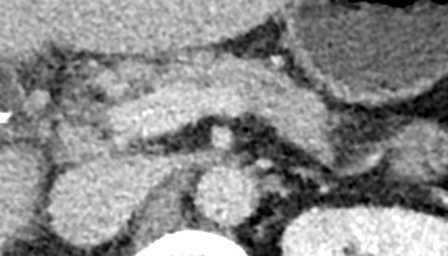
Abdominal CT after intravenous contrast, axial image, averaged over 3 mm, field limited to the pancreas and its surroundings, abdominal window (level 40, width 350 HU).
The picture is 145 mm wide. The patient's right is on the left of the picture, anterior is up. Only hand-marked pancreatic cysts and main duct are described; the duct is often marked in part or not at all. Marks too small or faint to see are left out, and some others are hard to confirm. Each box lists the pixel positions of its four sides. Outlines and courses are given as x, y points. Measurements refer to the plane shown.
This slice does not pass through a cyst. The main duct is cut in two separate segments on this slice, about 2 mm wide. First duct segment at (264, 82). Second duct segment at (278, 90).